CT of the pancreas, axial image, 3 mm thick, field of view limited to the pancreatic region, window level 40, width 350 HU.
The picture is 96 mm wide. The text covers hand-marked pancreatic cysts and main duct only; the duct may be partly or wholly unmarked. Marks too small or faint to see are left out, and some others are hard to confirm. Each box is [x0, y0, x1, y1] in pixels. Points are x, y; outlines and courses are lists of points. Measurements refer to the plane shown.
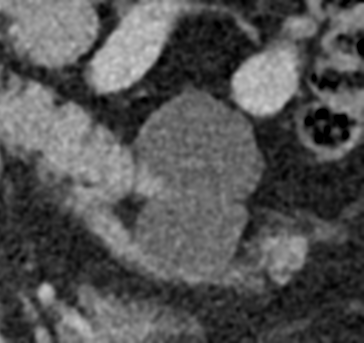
This slice shows a cyst in the pancreas, about 4.9 x 3.2 cm. It measures about 5 HU. Cyst at [132, 90, 261, 274].